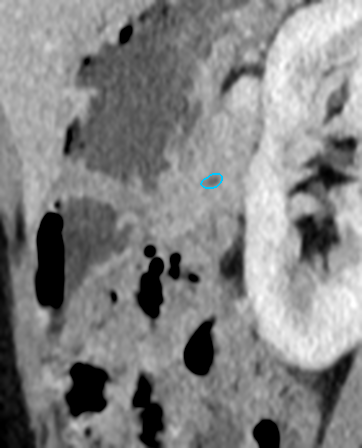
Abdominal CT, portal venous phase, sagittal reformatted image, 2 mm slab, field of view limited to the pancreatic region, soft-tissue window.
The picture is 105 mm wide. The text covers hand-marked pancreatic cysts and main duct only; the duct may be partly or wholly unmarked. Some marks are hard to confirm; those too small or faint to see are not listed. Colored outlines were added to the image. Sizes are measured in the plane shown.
Findings: The blue outline marks the main pancreatic duct. This plane does not pass through a cyst. The main duct crosses this plane, about 3 mm in diameter.
IMPRESSION: Main pancreatic duct up to about 3 mm in this view.